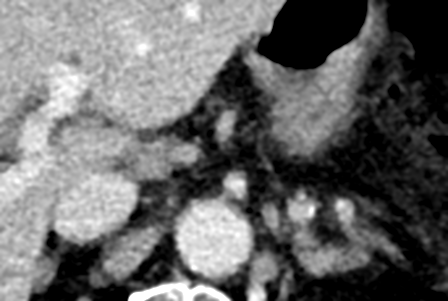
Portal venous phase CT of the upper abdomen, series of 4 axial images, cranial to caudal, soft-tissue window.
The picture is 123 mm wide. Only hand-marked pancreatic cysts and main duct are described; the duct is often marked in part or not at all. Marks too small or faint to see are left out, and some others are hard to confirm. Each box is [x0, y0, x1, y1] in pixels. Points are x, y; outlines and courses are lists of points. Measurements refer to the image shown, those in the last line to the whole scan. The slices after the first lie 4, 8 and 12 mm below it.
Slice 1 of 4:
This slice shows a cystic lesion in the pancreas, about 6 x 4 mm. Cyst: [353, 215, 371, 230].
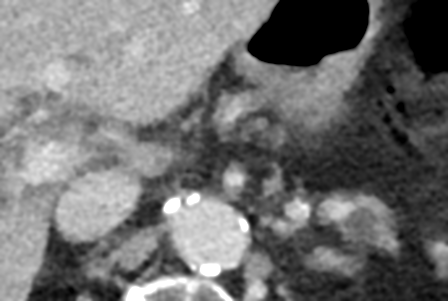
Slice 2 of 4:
Pancreatic cystic lesion, about 13 by 9 mm in this plane. Position of the cyst: [344, 207, 376, 252].
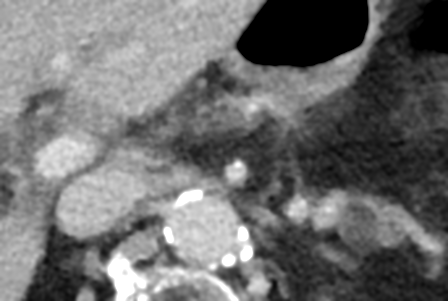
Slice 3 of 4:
A cystic lesion is seen in the pancreas; it measures about 15 by 11 mm here. Its attenuation is about 0 HU. Cyst: [339, 201, 378, 255].
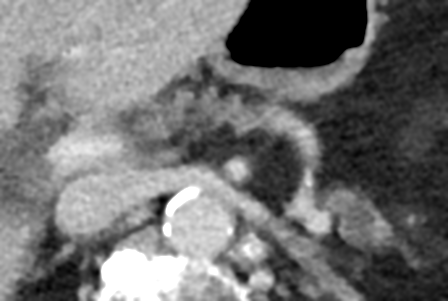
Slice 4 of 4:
A cystic lesion is seen in the pancreas; it measures about 14 x 8 mm here. Its attenuation is about 15 HU. Cyst at [346, 205, 374, 253].
Summary: Pancreatic cystic lesion, up to 18 mm.